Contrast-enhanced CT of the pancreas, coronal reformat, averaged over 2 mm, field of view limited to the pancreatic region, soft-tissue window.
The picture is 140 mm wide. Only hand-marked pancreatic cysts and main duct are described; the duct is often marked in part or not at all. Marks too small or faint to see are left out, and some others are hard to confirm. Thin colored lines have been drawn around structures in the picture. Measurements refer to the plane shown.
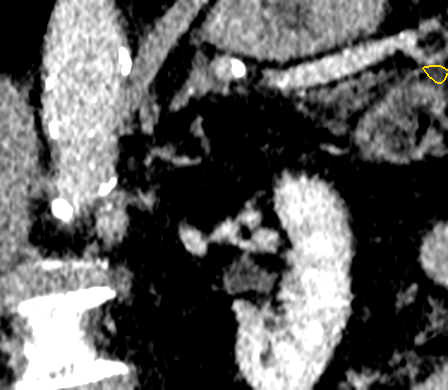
Findings: The yellow outline marks a pancreatic cyst. This plane shows a cystic lesion in the pancreas, about 8 by 5 mm. The picture's edge cuts through it.
IMPRESSION: Pancreatic cystic lesion.